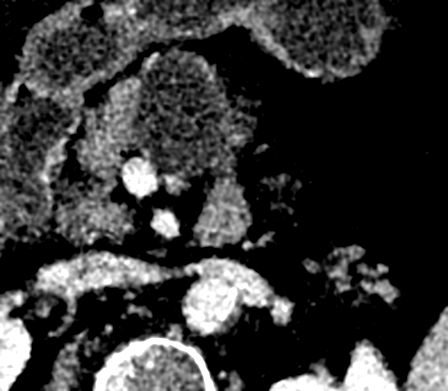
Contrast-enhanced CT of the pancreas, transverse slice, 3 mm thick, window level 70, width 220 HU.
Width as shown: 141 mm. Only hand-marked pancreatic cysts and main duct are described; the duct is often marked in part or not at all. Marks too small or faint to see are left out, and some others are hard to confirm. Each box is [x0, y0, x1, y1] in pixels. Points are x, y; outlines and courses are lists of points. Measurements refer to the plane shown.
A cystic lesion is seen in the pancreas; it measures about 40 x 29 mm here. It measures about 5 HU. Position of the cyst: [130, 51, 225, 176].